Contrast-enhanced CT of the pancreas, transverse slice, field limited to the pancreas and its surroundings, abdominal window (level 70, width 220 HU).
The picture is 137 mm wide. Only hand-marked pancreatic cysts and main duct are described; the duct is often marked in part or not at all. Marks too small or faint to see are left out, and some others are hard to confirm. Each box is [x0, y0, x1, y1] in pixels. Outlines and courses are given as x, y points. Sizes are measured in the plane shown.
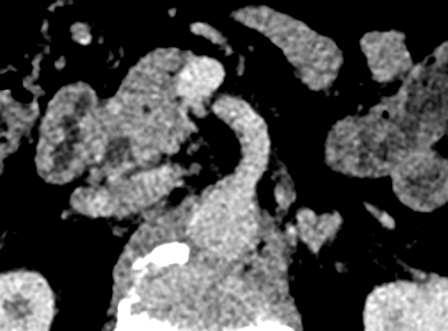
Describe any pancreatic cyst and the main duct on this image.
Pancreatic cyst, about 3 mm in this plane. Position of the cyst: (171, 73).